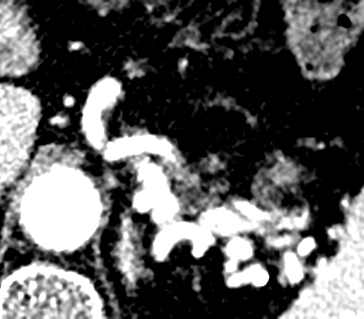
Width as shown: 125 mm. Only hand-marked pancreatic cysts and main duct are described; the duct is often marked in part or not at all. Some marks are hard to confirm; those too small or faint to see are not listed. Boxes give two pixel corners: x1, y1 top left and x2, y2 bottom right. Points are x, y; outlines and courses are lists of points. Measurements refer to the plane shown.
Abdominal CT after intravenous contrast, axial image, 3 mm thick, abdominal window (level 50, width 250 HU).
- Cysts: This slice shows a cystic lesion in the pancreas, about 5 mm.
- Position: Cyst: x1=263 y1=222 x2=272 y2=235.
- Impression: Cystic lesion in the pancreas.